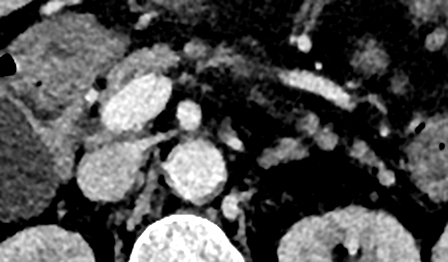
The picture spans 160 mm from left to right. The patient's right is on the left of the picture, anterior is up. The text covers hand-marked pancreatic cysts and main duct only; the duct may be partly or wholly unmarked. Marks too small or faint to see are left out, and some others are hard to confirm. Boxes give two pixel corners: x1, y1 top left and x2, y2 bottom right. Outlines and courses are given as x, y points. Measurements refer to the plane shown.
CT of the pancreas, transverse slice, field of view limited to the pancreatic region, window level 70, width 220 HU.
Description: The main duct crosses this plane, about 3 mm in diameter. Position of the main duct: (126, 78).
IMPRESSION: Main duct up to about 3 mm wide where seen.